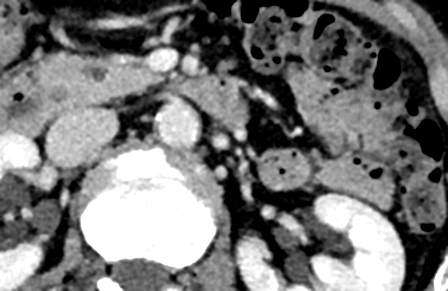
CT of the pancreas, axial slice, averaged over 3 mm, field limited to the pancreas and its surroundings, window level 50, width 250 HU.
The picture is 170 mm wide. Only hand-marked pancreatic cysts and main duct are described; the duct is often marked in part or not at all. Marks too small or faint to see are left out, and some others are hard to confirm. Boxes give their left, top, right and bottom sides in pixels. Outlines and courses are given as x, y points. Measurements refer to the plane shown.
This slice shows a cyst in the pancreas, about 10 x 5 mm. Outline of the cyst: (84, 66) (103, 68) (106, 70) (106, 73) (101, 80) (97, 81) (91, 76) (82, 72) (81, 70).